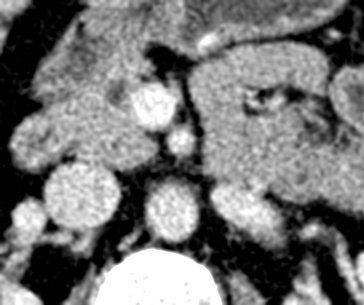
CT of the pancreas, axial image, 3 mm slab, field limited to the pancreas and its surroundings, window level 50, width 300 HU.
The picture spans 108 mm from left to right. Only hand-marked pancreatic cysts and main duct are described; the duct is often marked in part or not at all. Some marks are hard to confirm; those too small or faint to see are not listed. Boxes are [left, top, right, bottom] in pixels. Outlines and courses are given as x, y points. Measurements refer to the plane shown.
- Cysts: A cystic lesion is seen in the pancreas; it measures about 8 by 5 mm here.
- Position: Position of the cyst: [106, 81, 124, 103].
- Impression: Pancreatic cystic lesion.